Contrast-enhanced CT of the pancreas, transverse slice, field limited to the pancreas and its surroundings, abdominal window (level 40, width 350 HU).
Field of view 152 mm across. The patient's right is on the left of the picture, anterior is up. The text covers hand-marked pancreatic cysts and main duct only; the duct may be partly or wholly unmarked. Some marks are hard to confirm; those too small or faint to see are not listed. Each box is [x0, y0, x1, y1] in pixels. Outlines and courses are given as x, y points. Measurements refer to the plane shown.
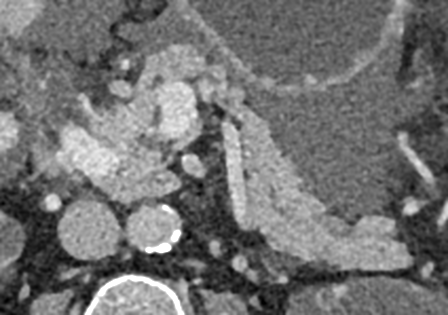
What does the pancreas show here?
This slice does not pass through a cyst. The main pancreatic duct meets this plane in two places, about 4 mm in diameter. First duct segment at (158, 79). The second duct segment runs through 272,189 288,215.